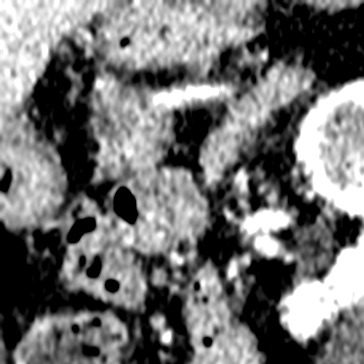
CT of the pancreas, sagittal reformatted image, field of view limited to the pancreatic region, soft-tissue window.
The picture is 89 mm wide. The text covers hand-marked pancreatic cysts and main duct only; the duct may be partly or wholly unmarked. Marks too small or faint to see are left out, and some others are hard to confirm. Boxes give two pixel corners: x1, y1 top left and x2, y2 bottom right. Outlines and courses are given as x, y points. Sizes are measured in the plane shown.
Description: The main pancreatic duct is cut across, about 2 mm in caliber. Main duct at (112, 134).
IMPRESSION: Main duct up to about 2 mm wide where seen.